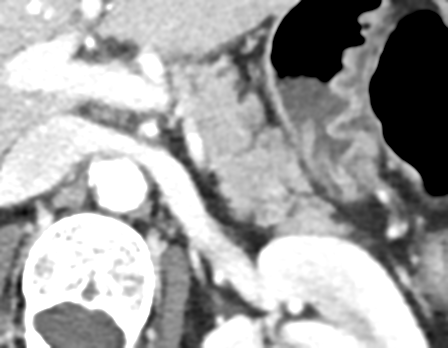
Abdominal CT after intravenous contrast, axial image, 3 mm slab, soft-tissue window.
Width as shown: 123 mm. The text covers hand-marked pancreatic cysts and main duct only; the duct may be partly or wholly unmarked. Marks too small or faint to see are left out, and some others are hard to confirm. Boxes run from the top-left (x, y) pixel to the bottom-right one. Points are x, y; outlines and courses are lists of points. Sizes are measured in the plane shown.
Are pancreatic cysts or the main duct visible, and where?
The main duct crosses this plane, about 2 mm wide. Position of the main duct: (191, 78).